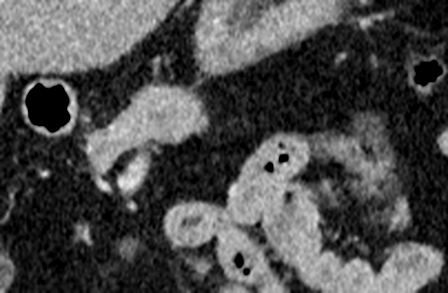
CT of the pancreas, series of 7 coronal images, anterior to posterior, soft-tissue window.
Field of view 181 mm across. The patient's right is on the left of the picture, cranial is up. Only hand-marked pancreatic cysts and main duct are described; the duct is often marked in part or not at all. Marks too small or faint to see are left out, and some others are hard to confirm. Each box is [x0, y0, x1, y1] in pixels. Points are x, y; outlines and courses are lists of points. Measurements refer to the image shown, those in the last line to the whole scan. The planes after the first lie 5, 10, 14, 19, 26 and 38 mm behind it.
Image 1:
This plane does not pass through a cyst. The main duct crosses this plane, about 4 mm in caliber. Main duct: (160, 116).
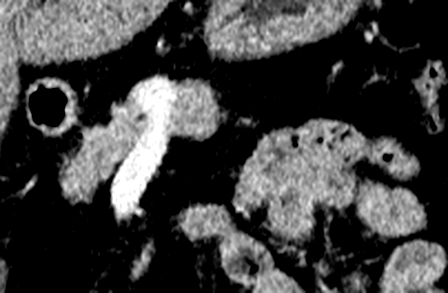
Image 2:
The main duct crosses this plane, about 3 mm in caliber. Main duct: (140, 117).
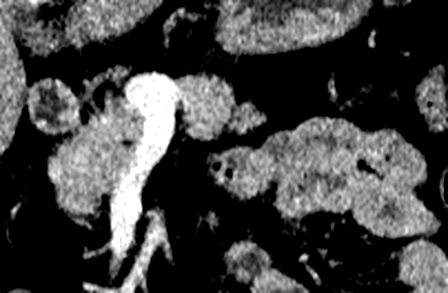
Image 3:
There is a pancreatic cystic lesion, measuring about 5 mm on this plane. The main duct crosses this plane, about 2 mm wide. Position of the cyst: (127, 143). Main duct: (133, 119).
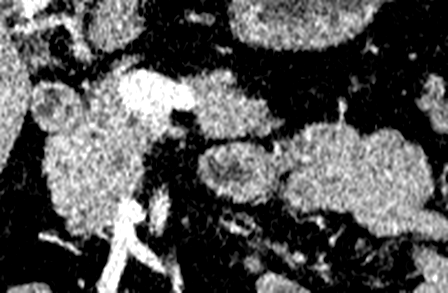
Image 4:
Two pancreatic cystic lesions are seen on this plane. From left to right on the picture: The first is about 6 by 4 mm. The second is about 4 mm. The main pancreatic duct is cut across, about 3 mm in caliber. First cyst at [55, 159, 66, 170]. Position of the second cyst: (94, 135). Main duct: (130, 123).
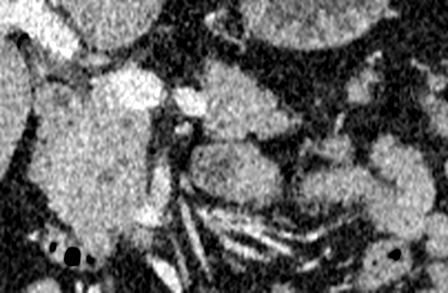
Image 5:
There are two pancreatic cystic lesions in view. From left to right on the picture: The first measures about 4 mm. The second is about 7 mm. The main pancreatic duct meets this plane in two places, about 3 mm in diameter. Position of the first cyst: (48, 163). Position of the second cyst: [97, 170, 113, 185]. First duct segment at (126, 123). Second duct segment at (230, 99).
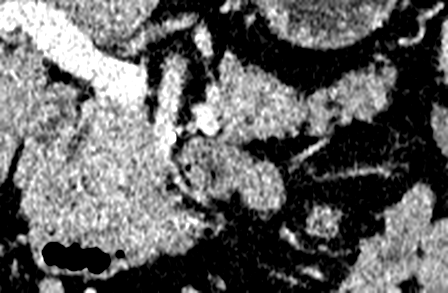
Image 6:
There is a pancreatic cystic lesion, measuring about 5 mm on this plane. Cyst: [243, 114, 251, 125].
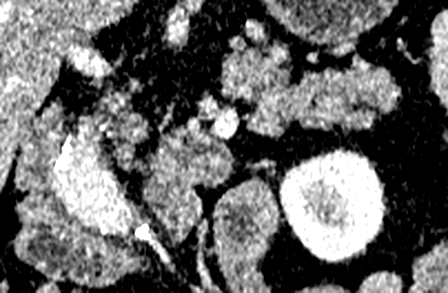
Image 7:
A cystic lesion is seen in the pancreas; it measures about 5 mm here. Cyst: [310, 98, 316, 110].
IMPRESSION: Seven cystic lesions of the pancreas, the largest 10 mm. Main pancreatic duct up to about 4 mm.